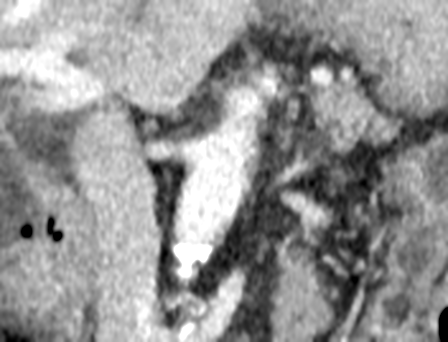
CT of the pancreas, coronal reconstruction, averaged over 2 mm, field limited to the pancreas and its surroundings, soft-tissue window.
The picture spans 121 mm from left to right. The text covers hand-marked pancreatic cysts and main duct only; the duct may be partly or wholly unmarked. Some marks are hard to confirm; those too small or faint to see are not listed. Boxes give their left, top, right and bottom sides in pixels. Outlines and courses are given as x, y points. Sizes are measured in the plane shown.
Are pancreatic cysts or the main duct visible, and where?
This plane shows a cystic lesion in the pancreas, about 10 x 7 mm. It measures about 10 HU. Cyst: left=312, top=117, right=338, bottom=153.